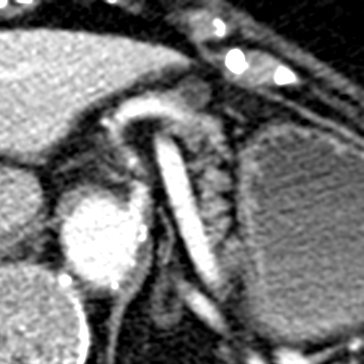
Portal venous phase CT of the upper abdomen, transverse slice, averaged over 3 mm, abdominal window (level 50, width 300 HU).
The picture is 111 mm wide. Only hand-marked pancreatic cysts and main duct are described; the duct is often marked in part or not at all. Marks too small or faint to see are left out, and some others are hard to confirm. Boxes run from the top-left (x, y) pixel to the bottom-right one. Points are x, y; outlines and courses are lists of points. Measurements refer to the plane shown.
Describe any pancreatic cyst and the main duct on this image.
This slice shows a cyst in the pancreas, about 10 x 8 mm. It measures about 5 HU. Cyst at (179, 78) to (207, 107).